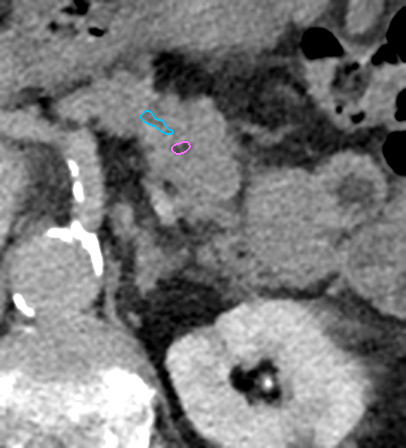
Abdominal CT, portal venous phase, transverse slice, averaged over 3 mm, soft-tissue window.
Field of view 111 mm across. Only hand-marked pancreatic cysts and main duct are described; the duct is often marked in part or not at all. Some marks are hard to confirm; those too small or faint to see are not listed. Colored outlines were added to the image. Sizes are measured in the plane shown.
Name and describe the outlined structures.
The structure outlined in pink is a cystic lesion of the pancreas. The blue outline marks the main pancreatic duct. A cystic lesion is seen in the pancreas; it measures about 5 mm here. The distance from it to the main pancreatic duct is about 4 mm. A 10 mm stretch of the main pancreatic duct lies in the plane, about 3 mm wide.